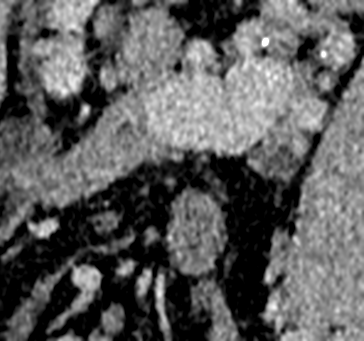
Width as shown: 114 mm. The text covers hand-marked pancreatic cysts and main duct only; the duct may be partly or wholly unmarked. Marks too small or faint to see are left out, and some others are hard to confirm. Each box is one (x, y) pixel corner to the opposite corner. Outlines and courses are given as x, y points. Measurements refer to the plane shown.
CT of the pancreas, coronal reformat, field limited to the pancreas and its surroundings, window level 60, width 250 HU.
On this image: There is a pancreatic cystic lesion, measuring about 12 x 9 mm on this plane. Its attenuation is about 20 HU. The main pancreatic duct is cut across, about 3 mm in caliber. Position of the cyst: (262, 144) to (298, 176). Main duct: (125, 127).
Conclusion: Pancreatic cystic lesion. Main duct up to about 3 mm wide where seen.